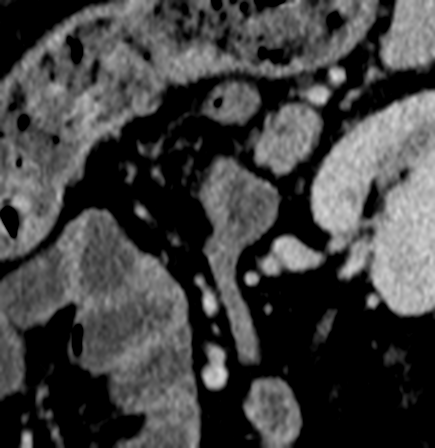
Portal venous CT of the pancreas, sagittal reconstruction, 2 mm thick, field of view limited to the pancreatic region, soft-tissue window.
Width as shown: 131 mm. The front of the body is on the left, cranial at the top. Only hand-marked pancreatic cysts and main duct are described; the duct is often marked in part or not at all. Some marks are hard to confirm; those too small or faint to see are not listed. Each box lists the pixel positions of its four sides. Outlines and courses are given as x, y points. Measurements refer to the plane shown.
FINDINGS: No pancreatic cyst is seen on this plane. The main duct crosses this plane, about 2 mm in diameter. Main duct: (282, 129).
Conclusion: Main pancreatic duct up to about 2 mm in this view.